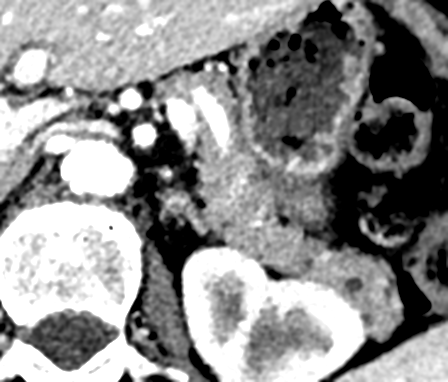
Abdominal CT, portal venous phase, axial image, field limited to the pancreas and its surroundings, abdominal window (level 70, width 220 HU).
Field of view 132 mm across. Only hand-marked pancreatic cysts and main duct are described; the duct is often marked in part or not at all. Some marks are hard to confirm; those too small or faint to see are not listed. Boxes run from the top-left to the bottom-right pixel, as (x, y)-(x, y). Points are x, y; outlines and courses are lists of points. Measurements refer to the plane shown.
- Cysts: A cyst is seen in the pancreas; it measures about 5 mm here.
- Position: Cyst: (346, 278)-(362, 291).
- Impression: Pancreatic cyst.